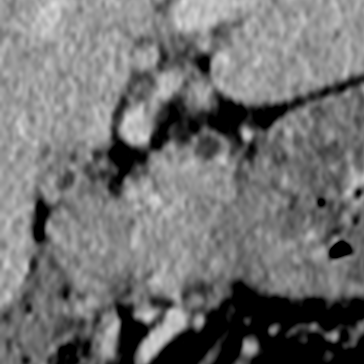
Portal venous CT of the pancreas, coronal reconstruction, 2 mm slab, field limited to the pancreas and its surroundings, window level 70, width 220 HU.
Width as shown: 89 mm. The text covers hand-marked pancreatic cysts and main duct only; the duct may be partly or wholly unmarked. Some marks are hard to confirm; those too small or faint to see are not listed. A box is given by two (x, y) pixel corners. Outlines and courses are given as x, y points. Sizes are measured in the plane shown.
{"cysts": "Pancreatic cystic lesion, about 5 mm in this plane.", "position": "Cyst: (198, 135)-(219, 154).", "impression": "5 mm cystic lesion in the pancreas."}